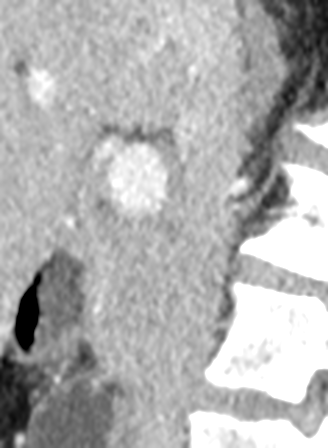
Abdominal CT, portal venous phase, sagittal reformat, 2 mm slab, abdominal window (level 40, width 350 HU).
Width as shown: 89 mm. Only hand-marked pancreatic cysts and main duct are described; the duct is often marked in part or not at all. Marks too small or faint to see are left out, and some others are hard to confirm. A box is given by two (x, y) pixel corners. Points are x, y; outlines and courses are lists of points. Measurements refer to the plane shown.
This plane does not pass through a cyst. The main duct crosses this plane, about 3 mm in caliber. Main duct: (102, 204).